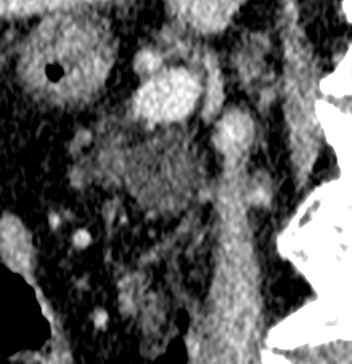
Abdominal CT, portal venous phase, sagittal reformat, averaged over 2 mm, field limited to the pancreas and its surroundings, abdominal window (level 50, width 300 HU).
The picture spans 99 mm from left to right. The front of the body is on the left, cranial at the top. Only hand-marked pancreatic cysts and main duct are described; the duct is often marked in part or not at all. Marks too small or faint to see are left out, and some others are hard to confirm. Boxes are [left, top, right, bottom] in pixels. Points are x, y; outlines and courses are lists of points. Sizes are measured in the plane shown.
This plane shows a cyst in the pancreas, about 2.5 x 2.0 cm. Its attenuation is about 0 HU. The edge of the cyst runs through 164,139 176,140 186,146 199,148 201,151 201,169 208,183 199,187 194,192 192,202 182,203 170,210 156,209 135,198 128,191 125,177 122,173 122,169 129,158 135,157 143,151 156,146.